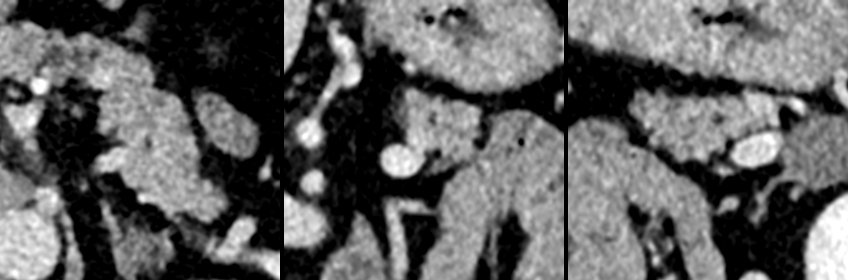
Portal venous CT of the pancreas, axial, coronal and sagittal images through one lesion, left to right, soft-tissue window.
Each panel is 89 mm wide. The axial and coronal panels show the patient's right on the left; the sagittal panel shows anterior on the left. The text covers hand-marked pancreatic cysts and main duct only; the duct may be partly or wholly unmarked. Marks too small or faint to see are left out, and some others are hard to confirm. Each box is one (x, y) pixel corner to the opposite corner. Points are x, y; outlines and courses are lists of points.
{"lesion": "The three planes cross in a pancreatic cyst. Here it spans about 3 mm from side to side, 4 mm from front to back and 5 mm from top to bottom.", "main duct": "The main duct can be seen on the axial panel, about 3 mm wide.", "position": "Position of the cyst on the axial panel: (147, 141). Cyst on the coronal panel at (432, 117). Position of the cyst on the sagittal panel: (717, 118).", "impression": "Pancreatic cyst, up to 5 mm."}